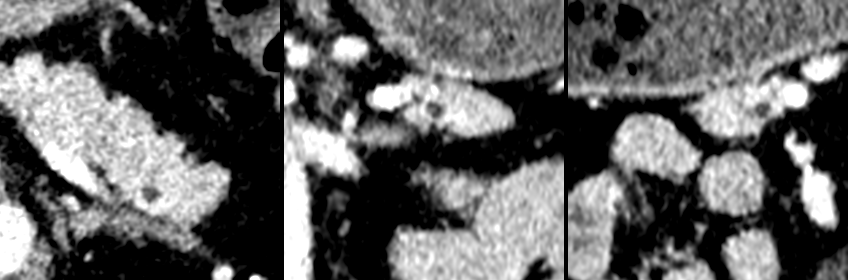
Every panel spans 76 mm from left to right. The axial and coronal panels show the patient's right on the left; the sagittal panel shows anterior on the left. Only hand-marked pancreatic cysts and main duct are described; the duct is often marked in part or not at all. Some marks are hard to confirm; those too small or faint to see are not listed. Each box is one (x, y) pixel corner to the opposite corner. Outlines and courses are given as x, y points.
Portal venous CT of the pancreas, three planes through a lesion (from the left: axial, coronal, sagittal), abdominal window (level 50, width 250 HU).
All three panels show a cystic lesion in the pancreas. Here it spans about 5 mm from side to side, 7 mm from front to back and 6 mm from top to bottom. Cyst on the axial panel: (142, 183) to (161, 202). Position of the cyst on the coronal panel: (427, 100) to (445, 118). Cyst on the sagittal panel: (746, 99) to (770, 120).